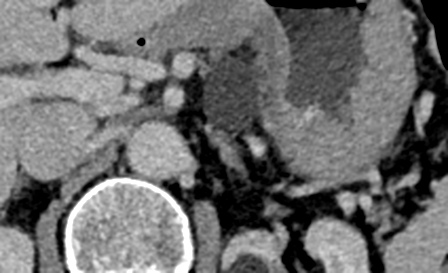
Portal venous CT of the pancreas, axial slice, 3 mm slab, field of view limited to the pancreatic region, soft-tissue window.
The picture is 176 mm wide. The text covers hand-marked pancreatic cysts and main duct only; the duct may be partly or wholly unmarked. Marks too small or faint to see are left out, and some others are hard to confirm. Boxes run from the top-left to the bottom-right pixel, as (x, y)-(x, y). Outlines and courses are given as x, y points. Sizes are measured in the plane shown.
- Cysts: There is a pancreatic cystic lesion, measuring about 2.9 x 2.2 cm on this slice.
- Measurements: It measures about 5 HU.
- Position: The edge of the cyst runs through (227, 57) (237, 58) (248, 65) (255, 78) (257, 86) (257, 103) (259, 112) (243, 127) (238, 129) (226, 129) (212, 124) (208, 120) (201, 104) (203, 87) (208, 75) (220, 61).
- Impression: Pancreatic cystic lesion, up to 29 mm.